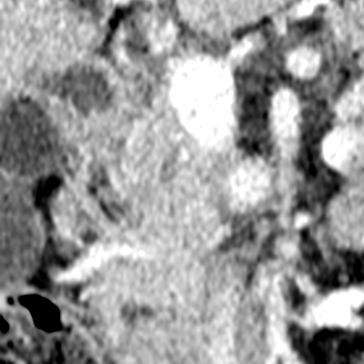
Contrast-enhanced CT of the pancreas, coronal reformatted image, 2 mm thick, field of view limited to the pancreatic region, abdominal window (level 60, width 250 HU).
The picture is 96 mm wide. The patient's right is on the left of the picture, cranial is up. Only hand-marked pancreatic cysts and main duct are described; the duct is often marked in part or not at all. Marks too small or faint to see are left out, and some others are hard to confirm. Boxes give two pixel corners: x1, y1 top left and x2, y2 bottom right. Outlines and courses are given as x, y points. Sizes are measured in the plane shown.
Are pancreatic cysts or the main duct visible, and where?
A cyst is seen in the pancreas; it measures about 5 mm here. It comes within 1 mm of the main duct here. The main duct crosses this plane, about 2 mm in diameter. Cyst at (165, 176). Main duct at (168, 162).